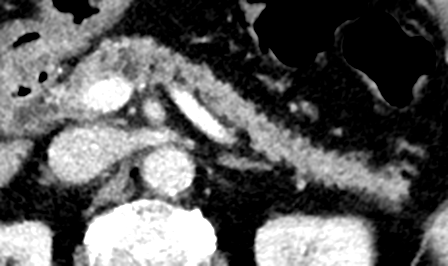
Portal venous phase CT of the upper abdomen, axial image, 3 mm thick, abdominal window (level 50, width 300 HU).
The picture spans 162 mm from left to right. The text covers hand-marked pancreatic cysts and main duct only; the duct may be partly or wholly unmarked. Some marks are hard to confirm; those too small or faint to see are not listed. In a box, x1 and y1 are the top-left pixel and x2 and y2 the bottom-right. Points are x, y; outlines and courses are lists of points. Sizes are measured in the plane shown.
{"cysts": "There is a pancreatic cyst, measuring about 12 x 6 mm on this slice.", "measurements": "It lies less than 1 mm from the main pancreatic duct on this image.", "main duct": "The main duct crosses this plane, about 3 mm in caliber.", "position": "Position of the cyst: x1=120 y1=49 x2=138 y2=81. Position of the main duct: (117, 64).", "impression": "Pancreatic cyst. Main duct up to about 3 mm wide where seen."}